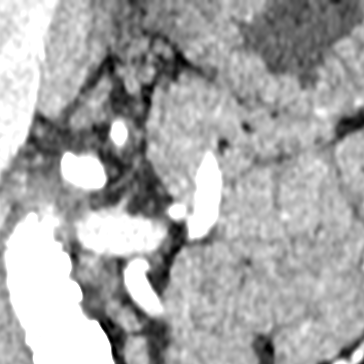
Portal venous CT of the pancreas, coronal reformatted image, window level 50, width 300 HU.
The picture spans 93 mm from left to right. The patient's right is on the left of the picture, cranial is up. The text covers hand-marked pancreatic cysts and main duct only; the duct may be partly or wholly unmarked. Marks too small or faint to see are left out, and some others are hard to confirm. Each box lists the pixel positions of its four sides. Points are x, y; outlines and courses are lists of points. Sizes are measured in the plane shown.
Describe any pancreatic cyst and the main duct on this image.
This plane shows a cystic lesion in the pancreas, about 4 mm. Position of the cyst: (246, 127).